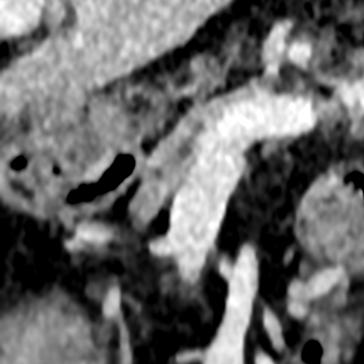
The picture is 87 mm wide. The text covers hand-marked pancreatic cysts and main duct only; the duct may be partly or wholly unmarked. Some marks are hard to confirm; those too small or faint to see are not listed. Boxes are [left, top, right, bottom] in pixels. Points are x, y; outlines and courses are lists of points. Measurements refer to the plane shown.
Portal venous CT of the pancreas, coronal reformat, window level 60, width 250 HU.
This plane shows a cystic lesion in the pancreas, about 4 mm. It lies about 4 mm from the main duct. The main duct crosses this plane, about 3 mm in diameter. Cyst: (158, 173). Main duct: (184, 146).